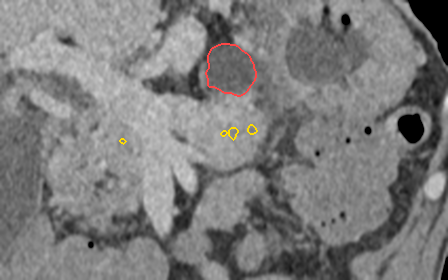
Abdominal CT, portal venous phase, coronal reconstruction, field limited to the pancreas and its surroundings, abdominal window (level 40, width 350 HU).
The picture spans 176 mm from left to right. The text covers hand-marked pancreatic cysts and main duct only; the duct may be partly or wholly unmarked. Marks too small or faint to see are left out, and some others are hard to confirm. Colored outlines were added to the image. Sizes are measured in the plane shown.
{"outlines": "The red outline marks a pancreatic cyst. The yellow outline marks the main pancreatic duct.", "cysts": "This plane shows a cyst in the pancreas, about 21 x 19 mm.", "measurements": "Its attenuation is about 5 HU.", "main duct": "The main duct is cut in two separate segments on this plane, about 3 mm in caliber.", "impression": "Cyst in the pancreas. Main duct up to about 3 mm wide where seen."}